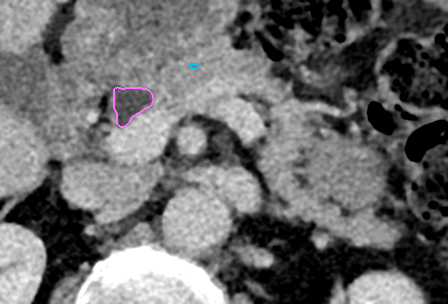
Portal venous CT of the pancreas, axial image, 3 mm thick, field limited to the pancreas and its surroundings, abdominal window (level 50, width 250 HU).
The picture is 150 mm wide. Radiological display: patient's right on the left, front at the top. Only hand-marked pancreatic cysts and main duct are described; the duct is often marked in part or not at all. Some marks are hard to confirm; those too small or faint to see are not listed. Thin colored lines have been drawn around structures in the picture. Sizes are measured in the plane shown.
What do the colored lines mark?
The structure outlined in pink is a cystic lesion of the pancreas. The blue outline marks the main pancreatic duct. There is a pancreatic cyst, measuring about 15 by 11 mm on this slice. It measures about 5 HU.